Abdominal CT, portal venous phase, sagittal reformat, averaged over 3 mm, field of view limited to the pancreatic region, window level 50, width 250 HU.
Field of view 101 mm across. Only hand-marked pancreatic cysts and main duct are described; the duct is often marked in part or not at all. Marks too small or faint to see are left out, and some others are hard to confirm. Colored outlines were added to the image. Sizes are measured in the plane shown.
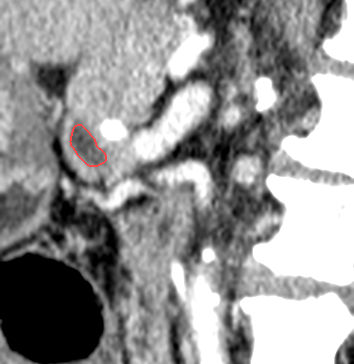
FINDINGS: The structure outlined in red is a cystic lesion of the pancreas. A cystic lesion is seen in the pancreas; it measures about 13 by 6 mm here.
Summary: Cystic lesion in the pancreas.